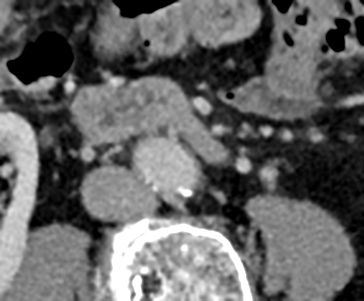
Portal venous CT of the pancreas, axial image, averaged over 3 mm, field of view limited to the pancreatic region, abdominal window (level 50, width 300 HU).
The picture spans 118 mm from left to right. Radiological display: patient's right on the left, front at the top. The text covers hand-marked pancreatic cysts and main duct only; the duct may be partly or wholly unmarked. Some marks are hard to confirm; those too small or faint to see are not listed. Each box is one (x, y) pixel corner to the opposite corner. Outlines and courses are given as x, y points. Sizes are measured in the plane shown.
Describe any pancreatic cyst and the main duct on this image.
Pancreatic cystic lesion, about 8 by 4 mm in this plane. Position of the cyst: (144, 92) to (166, 103).